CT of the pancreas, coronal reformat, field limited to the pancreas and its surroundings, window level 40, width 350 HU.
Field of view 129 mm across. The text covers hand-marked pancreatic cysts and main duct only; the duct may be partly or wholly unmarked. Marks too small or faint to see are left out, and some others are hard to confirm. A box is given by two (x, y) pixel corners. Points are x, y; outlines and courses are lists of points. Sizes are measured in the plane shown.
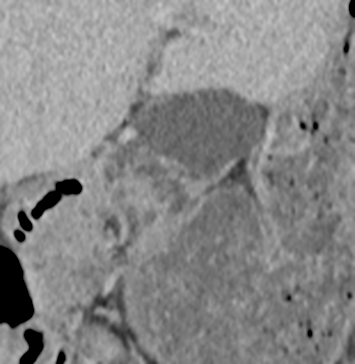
- Cysts: Four cystic areas are seen in the pancreas on this plane. They are listed from left to right, the upper first where one lies above another. The first measures about 5 mm. The second is about 5 mm. The third measures about 10 x 5 mm. The fourth is about 58 x 32 mm. The first, third and fourth are parts of one lesion that join on other planes. The second and fourth lie within 3 mm of each other; together they span about 62 x 34 mm.
- Measurements: The fourth measures about 10 HU, against about 65 HU in the tissue around it.
- Position: First area at (108, 129)-(120, 142). Second area at (106, 169)-(112, 181). Outline of the third area: (161, 176) (163, 178) (173, 179) (179, 182) (181, 185) (180, 193) (177, 194) (169, 192) (165, 188) (157, 187) (155, 183). Outline of the fourth area: (213, 87) (230, 89) (264, 115) (253, 147) (223, 165) (214, 177) (193, 178) (187, 167) (165, 154) (141, 160) (143, 165) (162, 166) (164, 173) (154, 172) (142, 180) (137, 166) (128, 161) (123, 172) (118, 172) (118, 162) (109, 155) (133, 140) (139, 126) (167, 97).
- Impression: Two cystic lesions of the pancreas on this image.